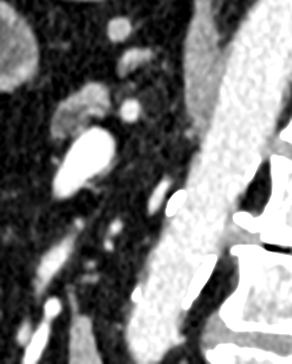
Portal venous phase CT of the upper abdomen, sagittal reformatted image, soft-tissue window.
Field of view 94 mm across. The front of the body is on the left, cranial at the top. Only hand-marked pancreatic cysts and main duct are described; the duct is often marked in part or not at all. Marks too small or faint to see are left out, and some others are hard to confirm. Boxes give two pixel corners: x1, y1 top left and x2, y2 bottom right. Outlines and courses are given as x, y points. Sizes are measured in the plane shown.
FINDINGS: There is a pancreatic cyst, measuring about 12 x 8 mm on this plane. Its attenuation is about 15 HU. Cyst at x1=52 y1=105 x2=84 y2=133.
Impression: Pancreatic cyst, up to 12 mm.